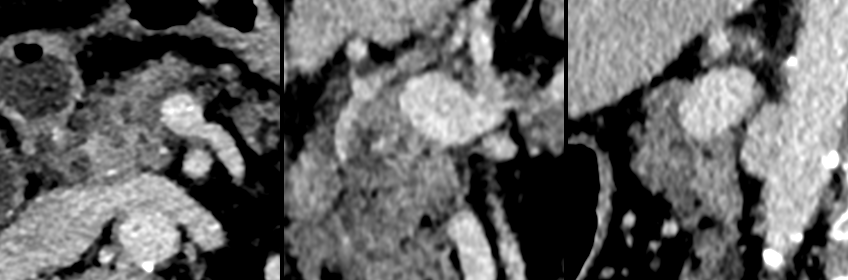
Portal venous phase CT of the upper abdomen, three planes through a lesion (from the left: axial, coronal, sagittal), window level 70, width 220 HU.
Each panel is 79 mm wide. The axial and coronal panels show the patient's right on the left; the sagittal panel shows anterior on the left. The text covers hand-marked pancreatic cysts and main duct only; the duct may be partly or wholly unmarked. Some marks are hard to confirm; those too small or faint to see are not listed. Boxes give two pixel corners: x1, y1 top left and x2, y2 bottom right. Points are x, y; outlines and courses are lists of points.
On this image: The three planes cross in a pancreatic cystic lesion. Here it spans about 3 mm from side to side, 4 mm from front to back and 4 mm from top to bottom. The panels also cut three other cystic lesions. The main duct can be seen on the axial and coronal panels, about 3 mm in caliber. At its closest the lesion is about 4 mm from the main duct. Cyst on the axial panel: (142, 139). Position of the cyst on the coronal panel: (426, 151). Cyst on the sagittal panel at (707, 152).
Conclusion: 4 mm cystic lesion in the pancreas.